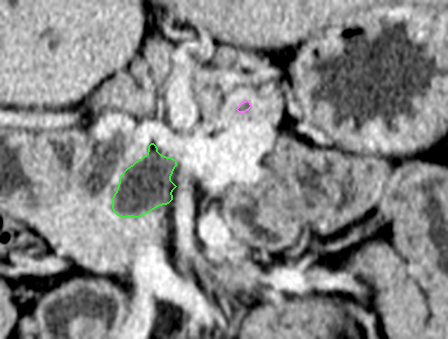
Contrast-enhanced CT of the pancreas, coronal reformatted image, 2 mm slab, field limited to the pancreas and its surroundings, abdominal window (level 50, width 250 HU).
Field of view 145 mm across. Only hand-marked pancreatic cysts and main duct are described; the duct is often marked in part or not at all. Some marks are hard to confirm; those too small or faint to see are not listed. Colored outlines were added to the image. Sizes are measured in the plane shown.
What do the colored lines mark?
The structure outlined in green is a cystic lesion of the pancreas. The pink outline marks the main pancreatic duct. This plane shows a cystic lesion in the pancreas, about 25 x 16 mm. It measures about 10 HU, against about 105 HU in the tissue around it. The main duct crosses this plane, about 3 mm wide.